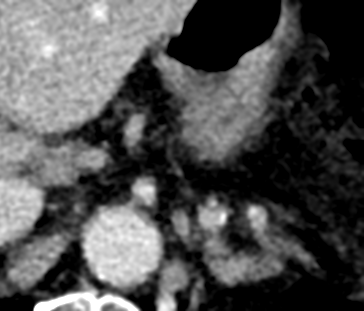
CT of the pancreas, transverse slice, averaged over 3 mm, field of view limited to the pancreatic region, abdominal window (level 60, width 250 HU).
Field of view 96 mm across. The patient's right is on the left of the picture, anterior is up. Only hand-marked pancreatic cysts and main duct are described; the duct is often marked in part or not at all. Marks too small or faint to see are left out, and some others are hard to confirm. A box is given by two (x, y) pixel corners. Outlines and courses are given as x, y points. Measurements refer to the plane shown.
On this image: This slice shows a cyst in the pancreas, about 5 mm. Position of the cyst: (266, 222)-(285, 238).
IMPRESSION: Cyst in the pancreas.